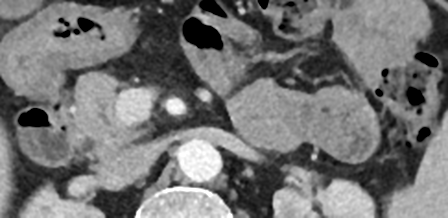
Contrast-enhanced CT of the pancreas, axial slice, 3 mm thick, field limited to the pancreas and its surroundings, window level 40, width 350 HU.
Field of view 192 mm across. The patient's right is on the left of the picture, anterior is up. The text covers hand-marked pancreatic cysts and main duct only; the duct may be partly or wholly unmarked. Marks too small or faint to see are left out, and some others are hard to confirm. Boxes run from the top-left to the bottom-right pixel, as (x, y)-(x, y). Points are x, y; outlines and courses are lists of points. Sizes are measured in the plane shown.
Description: No pancreatic cyst is seen on this slice. A 9 mm stretch of the main pancreatic duct lies in the plane, about 3 mm wide. Course of the main duct: (102, 109) (107, 121).
Impression: Main pancreatic duct up to about 3 mm in this view.